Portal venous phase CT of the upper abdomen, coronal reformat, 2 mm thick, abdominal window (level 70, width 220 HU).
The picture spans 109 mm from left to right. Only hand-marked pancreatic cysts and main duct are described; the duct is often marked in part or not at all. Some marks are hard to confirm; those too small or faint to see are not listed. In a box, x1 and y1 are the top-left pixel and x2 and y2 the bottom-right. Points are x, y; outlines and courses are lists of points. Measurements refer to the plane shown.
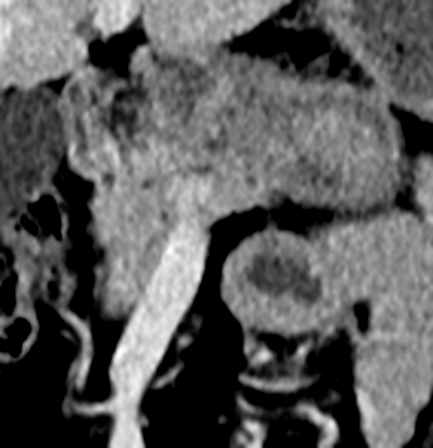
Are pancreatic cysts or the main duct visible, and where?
This plane does not pass through a cyst. The main pancreatic duct meets this plane in two places, about 3 mm wide. First duct segment at (146, 185). Second duct segment: (206, 168).